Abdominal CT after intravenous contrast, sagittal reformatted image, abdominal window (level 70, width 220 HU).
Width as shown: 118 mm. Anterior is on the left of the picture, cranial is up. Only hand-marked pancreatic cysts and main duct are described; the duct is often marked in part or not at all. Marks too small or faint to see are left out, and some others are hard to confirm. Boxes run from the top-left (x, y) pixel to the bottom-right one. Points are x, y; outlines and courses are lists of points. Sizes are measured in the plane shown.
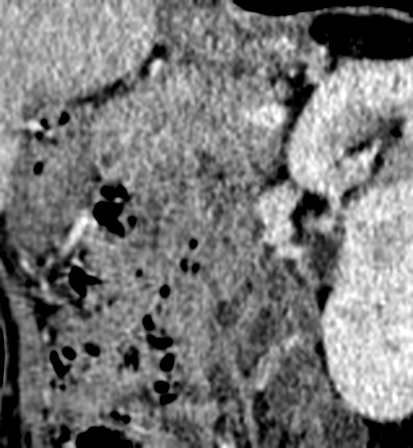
- Cysts: This plane shows a cyst in the pancreas, about 5 mm.
- Main duct: The main pancreatic duct is cut across, about 3 mm in caliber.
- Position: Cyst at (107, 160). Position of the main duct: (202, 109).
- Impression: Pancreatic cyst, up to 5 mm. Main pancreatic duct up to about 3 mm in this view.